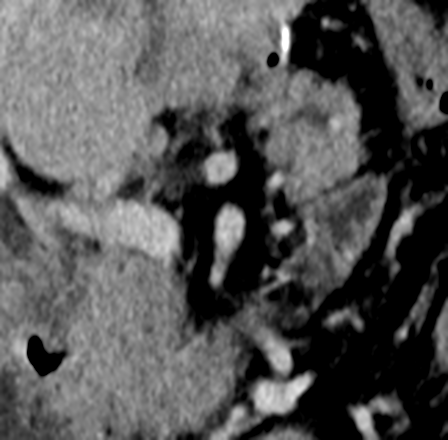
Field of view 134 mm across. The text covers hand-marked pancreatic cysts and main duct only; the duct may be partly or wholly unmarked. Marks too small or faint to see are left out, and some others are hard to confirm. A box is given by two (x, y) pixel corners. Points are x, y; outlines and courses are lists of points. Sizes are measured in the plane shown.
Contrast-enhanced CT of the pancreas, coronal reconstruction, 2 mm slab, field limited to the pancreas and its surroundings, abdominal window (level 70, width 220 HU).
- Cysts: Pancreatic cystic lesion, about 13 by 8 mm in this plane.
- Measurements: It measures about 25 HU, against about 70 HU in the tissue around it.
- Position: The edge of the cyst runs through (308, 96) (312, 102) (328, 115) (329, 130) (325, 134) (306, 123) (291, 124) (288, 122) (291, 116) (305, 105).
- Impression: Pancreatic cystic lesion.